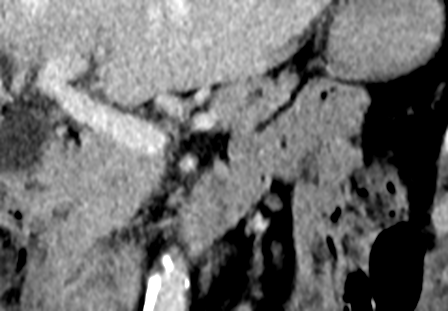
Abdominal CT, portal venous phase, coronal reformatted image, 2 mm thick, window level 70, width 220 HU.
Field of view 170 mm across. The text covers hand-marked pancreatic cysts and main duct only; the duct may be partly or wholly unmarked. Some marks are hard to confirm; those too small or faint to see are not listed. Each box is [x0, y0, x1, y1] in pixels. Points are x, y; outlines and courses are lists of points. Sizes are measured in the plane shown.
This plane does not pass through a cyst. The main duct is cut in two separate segments on this plane, about 4 mm wide. Position of the first duct segment: (32, 184). Second duct segment: (258, 93).